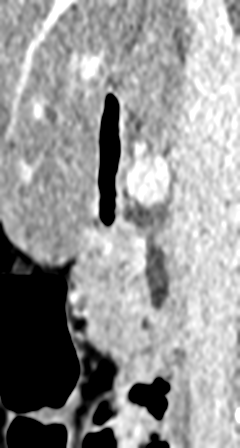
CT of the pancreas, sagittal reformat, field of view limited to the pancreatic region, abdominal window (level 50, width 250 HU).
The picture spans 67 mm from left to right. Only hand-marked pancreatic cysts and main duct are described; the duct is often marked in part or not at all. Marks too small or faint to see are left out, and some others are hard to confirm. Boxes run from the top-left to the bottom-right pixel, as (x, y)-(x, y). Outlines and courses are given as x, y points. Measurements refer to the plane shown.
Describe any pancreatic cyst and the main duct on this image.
This plane does not pass through a cyst. The main duct crosses this plane, about 2 mm in diameter. Main duct at (145, 324).